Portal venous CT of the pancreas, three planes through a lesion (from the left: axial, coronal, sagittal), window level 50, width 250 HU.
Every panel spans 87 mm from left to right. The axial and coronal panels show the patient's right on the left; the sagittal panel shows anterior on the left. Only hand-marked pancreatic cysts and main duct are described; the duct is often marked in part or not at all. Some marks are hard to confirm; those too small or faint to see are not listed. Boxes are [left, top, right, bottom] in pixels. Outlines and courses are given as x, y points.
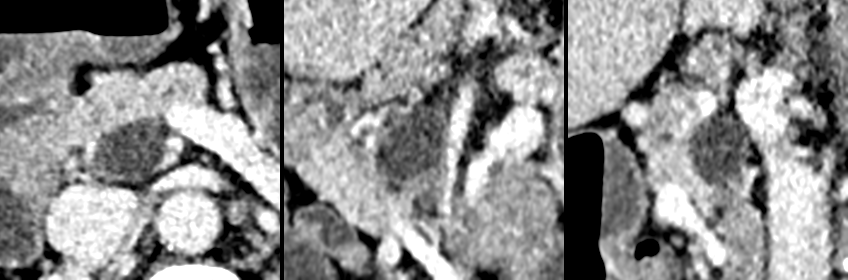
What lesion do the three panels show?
The three planes cross in a pancreatic cystic lesion. Dimensions on these planes: 24 (transverse) x 19 (AP) x 28 (craniocaudal) mm. Its longest diameter on these planes runs obliquely and is about 33 mm. It measures about 10 HU, against about 105 HU in the tissue around it. The main duct can be seen on the coronal and sagittal panels, about 3 mm in diameter. At its closest the lesion is about 6 mm from the main duct. The edge of the cyst on the axial panel runs through 145,117 159,119 165,126 163,134 163,154 160,161 155,168 145,176 128,177 121,174 107,174 95,157 102,135 113,131 126,123. Outline of the cyst on the coronal panel: 437,102 443,102 450,108 441,113 445,120 446,129 443,137 443,162 432,165 425,173 410,180 399,191 389,192 374,176 378,154 377,140 389,132 394,125 388,116 388,112 393,111 402,114 417,106. The edge of the cyst on the sagittal panel runs through 716,114 735,115 745,126 749,137 744,144 746,157 744,168 739,173 732,176 725,187 706,182 697,172 688,152 688,143 693,135 694,126.